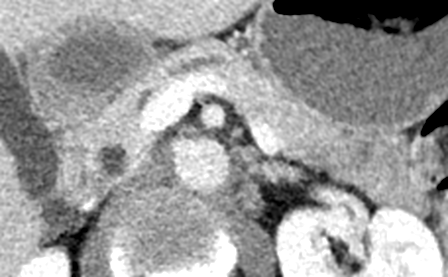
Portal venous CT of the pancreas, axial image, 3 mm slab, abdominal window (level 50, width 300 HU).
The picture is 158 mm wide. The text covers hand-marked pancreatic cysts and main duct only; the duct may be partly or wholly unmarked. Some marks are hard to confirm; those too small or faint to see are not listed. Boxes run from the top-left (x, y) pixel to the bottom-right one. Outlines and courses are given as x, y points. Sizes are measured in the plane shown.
Findings: This slice does not pass through a cyst. The main pancreatic duct meets this plane in two places, about 3 mm in caliber. First duct segment: (147, 93). The second duct segment runs through 185,67 199,61 222,59.
Impression: Main duct up to about 3 mm wide where seen.